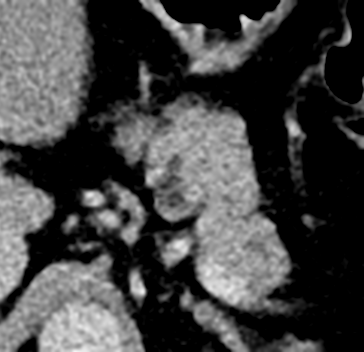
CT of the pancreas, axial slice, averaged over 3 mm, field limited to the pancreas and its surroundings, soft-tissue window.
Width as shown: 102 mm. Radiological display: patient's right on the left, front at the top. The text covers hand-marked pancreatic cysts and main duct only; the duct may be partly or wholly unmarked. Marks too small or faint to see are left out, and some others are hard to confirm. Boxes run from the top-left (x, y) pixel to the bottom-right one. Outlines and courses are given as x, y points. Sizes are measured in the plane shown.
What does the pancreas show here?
Pancreatic cyst, about 14 by 8 mm in this plane. It measures about 5 HU. Outline of the cyst: 173,158 177,158 179,162 178,173 184,190 185,202 182,206 170,208 160,203 155,192 155,184 163,174 167,163.